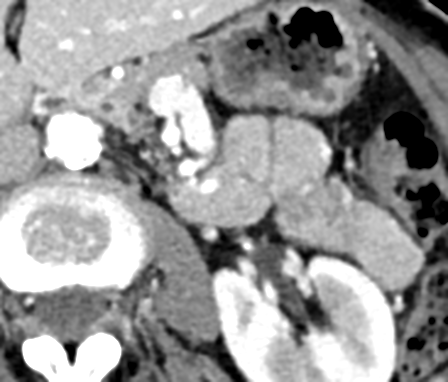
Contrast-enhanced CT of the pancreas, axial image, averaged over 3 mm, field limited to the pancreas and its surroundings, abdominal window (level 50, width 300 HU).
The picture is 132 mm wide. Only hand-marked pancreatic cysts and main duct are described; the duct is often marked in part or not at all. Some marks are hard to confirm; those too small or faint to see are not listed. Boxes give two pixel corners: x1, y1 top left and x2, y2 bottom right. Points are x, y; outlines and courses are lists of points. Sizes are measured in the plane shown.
On this image: No pancreatic cyst is seen on this slice. The main duct crosses this plane, about 3 mm wide. Position of the main duct: (105, 106).
Summary: Main duct up to about 3 mm wide where seen.